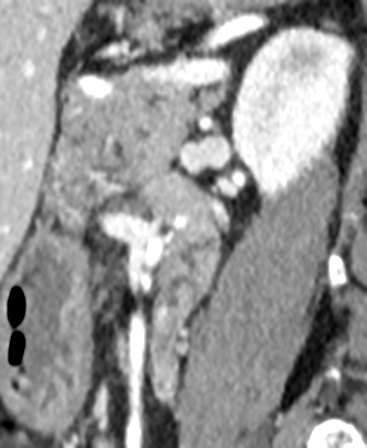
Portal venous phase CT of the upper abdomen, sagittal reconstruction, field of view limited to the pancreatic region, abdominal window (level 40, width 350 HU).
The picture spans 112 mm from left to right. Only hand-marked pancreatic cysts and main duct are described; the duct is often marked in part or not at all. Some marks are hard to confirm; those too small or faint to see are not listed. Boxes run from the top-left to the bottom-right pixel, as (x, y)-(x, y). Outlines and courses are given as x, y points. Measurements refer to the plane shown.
Description: There is a pancreatic cyst, measuring about 4 mm on this plane. The main duct crosses this plane, about 3 mm in diameter. Position of the cyst: (141, 133). Main duct at (76, 141).
Conclusion: Pancreatic cyst, up to 4 mm. Main duct up to about 3 mm wide where seen.